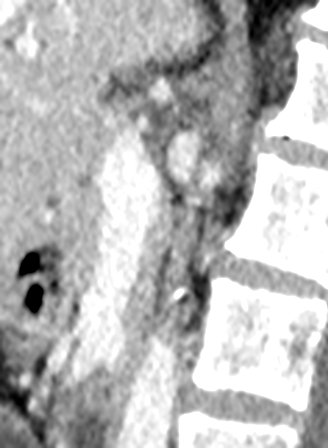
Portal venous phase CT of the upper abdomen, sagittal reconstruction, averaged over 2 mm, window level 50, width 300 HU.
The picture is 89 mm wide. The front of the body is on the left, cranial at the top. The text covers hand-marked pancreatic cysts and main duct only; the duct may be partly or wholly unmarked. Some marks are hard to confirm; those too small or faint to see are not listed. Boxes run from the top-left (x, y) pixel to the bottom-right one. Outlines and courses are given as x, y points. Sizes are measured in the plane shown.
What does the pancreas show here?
This plane does not pass through a cyst. The main duct crosses this plane, about 3 mm in diameter. Main duct: (85, 181).